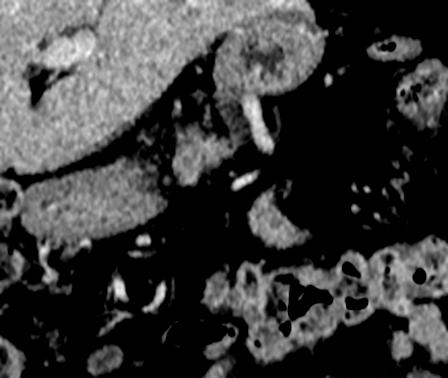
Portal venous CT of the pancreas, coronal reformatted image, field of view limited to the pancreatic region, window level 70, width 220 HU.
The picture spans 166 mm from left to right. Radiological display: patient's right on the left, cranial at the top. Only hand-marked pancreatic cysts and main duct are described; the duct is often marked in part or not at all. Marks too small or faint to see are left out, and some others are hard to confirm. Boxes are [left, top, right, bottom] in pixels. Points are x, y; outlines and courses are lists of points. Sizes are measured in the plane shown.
This plane shows a cyst in the pancreas, about 11 x 7 mm. It measures about 5 HU. Cyst at [227, 116, 249, 140].